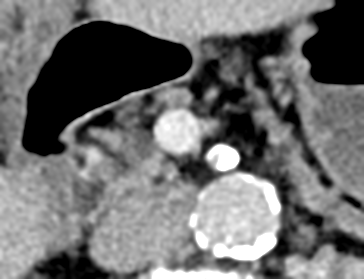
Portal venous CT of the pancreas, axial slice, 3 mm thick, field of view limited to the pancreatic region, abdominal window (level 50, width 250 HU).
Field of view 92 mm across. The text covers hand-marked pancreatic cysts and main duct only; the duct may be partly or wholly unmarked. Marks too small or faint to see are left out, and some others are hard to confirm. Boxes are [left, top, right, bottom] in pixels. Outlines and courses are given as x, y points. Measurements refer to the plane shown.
FINDINGS: This slice shows two cysts in the pancreas. From left to right on the picture: The first is about 6 by 5 mm. The second measures about 9 by 6 mm. The second measures about 15 HU. First cyst at [227, 50, 247, 74]. The edge of the second cyst runs through 279,143 283,143 288,147 286,163 277,169 261,170 258,164 266,150 270,146.
Impression: Two pancreatic cysts in this view.